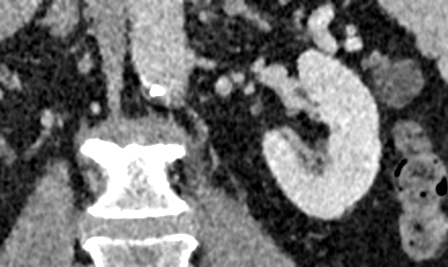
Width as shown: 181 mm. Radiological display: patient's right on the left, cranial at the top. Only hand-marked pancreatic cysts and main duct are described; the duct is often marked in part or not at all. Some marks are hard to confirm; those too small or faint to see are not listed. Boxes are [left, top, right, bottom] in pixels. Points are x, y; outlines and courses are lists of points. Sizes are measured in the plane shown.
Abdominal CT, portal venous phase, coronal reformatted image, field limited to the pancreas and its surroundings, abdominal window (level 40, width 350 HU).
A cyst is seen in the pancreas; it measures about 2.2 x 2.0 cm here. It measures about 5 HU. Outline of the cyst: 401,60 405,60 415,64 418,68 417,72 422,78 417,87 416,95 401,107 395,109 387,105 377,96 376,90 380,83 380,80 375,74 371,65 376,62 384,64 394,63.